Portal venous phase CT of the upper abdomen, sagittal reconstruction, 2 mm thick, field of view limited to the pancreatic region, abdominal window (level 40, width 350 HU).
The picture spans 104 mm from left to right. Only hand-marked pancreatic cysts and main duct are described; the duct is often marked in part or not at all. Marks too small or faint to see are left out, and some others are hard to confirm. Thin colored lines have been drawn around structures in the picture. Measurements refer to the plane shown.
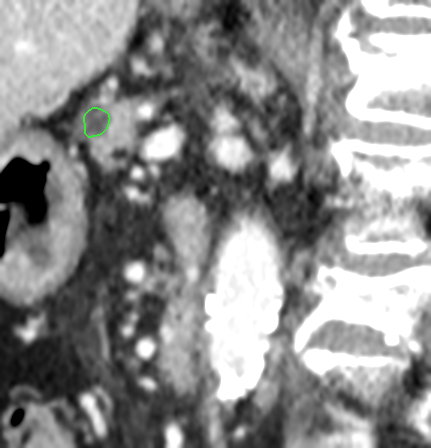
The green outline marks a pancreatic cyst. Pancreatic cyst, about 7 by 6 mm in this plane.